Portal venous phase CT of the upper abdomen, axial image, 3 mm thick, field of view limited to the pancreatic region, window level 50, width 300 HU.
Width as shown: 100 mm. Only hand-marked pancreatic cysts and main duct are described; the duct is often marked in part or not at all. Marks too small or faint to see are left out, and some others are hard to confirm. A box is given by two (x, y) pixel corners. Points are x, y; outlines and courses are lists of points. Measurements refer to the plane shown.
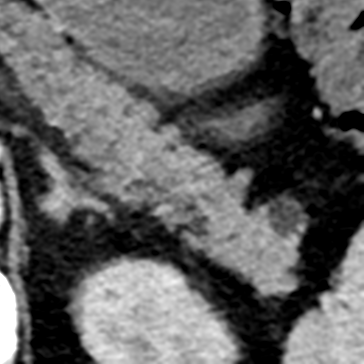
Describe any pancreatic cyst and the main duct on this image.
A cyst is seen in the pancreas; it measures about 10 by 9 mm here. Its attenuation is about -5 HU. The edge of the cyst runs through (278, 201) (284, 201) (291, 205) (298, 212) (300, 218) (296, 229) (284, 236) (278, 234) (272, 228) (268, 217) (270, 206).